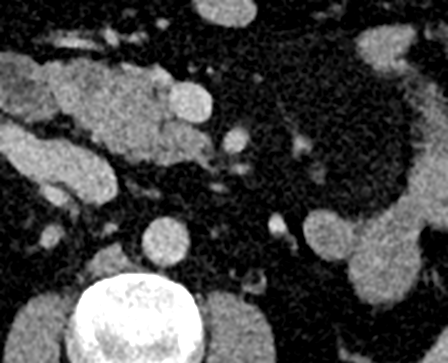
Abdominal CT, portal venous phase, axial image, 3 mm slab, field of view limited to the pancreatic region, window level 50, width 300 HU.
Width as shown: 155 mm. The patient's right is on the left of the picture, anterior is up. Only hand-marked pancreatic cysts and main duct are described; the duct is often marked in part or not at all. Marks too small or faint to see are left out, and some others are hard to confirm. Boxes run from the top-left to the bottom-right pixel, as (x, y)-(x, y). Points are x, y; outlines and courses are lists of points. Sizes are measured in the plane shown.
There is a pancreatic cyst, measuring about 9 by 6 mm on this slice. Cyst: (85, 66)-(101, 88).